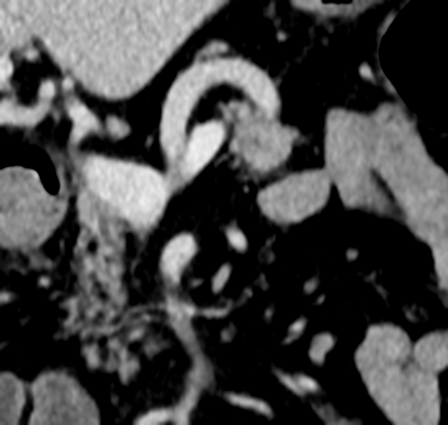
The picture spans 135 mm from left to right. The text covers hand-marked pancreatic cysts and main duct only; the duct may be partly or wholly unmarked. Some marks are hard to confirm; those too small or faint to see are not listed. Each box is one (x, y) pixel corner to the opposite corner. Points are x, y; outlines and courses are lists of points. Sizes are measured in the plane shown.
Abdominal CT, portal venous phase, coronal reconstruction, averaged over 2 mm, abdominal window (level 50, width 250 HU).
Findings: Pancreatic cystic lesion, about 10 x 5 mm in this plane. The main pancreatic duct is cut across, about 3 mm in diameter. Cyst at (84, 227) to (98, 259). Main duct at (103, 224).
Conclusion: 10 mm cystic lesion in the pancreas. Main pancreatic duct up to about 3 mm in this view.